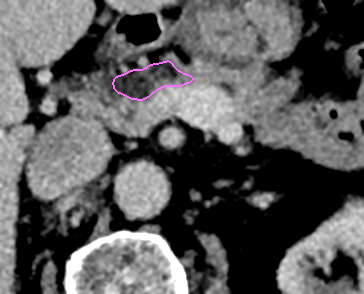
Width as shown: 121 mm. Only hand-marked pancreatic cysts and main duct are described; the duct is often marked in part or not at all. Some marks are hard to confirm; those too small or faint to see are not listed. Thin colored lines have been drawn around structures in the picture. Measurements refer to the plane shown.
Contrast-enhanced CT of the pancreas, axial slice, 3 mm thick, field limited to the pancreas and its surroundings, window level 70, width 220 HU.
FINDINGS: The pink outline marks a pancreatic cyst. This slice shows a cystic lesion in the pancreas, about 26 by 9 mm. Its attenuation is about 10 HU; the surrounding tissue measures about 70 HU.
Conclusion: Cystic lesion in the pancreas.